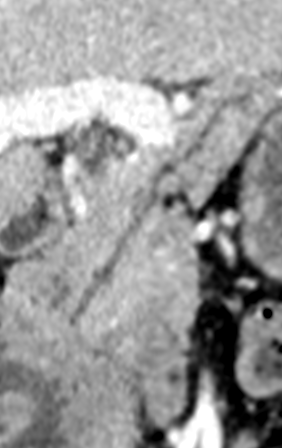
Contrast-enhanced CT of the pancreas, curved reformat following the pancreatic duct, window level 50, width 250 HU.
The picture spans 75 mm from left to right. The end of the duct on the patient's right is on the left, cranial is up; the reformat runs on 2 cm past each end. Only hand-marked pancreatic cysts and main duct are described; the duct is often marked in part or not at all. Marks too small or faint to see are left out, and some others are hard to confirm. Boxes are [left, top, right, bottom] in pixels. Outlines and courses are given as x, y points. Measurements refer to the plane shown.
FINDINGS: This reformat shows a cystic lesion in the pancreas, about 8 x 4 mm. On the reformat it is in the middle third, caudal to the duct. The main pancreatic duct runs in this plane for about 65 mm, 2 to 4 mm in caliber. Cyst: [165, 194, 191, 211]. Course of the main duct: 73,319 97,284 122,239 148,205 176,160 209,128.
IMPRESSION: Pancreatic cystic lesion. Main pancreatic duct up to about 4 mm in this view.